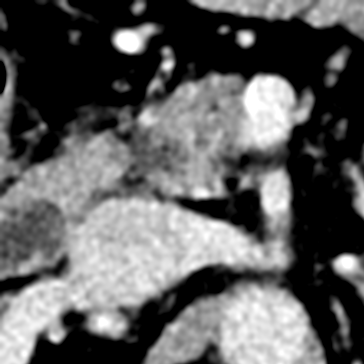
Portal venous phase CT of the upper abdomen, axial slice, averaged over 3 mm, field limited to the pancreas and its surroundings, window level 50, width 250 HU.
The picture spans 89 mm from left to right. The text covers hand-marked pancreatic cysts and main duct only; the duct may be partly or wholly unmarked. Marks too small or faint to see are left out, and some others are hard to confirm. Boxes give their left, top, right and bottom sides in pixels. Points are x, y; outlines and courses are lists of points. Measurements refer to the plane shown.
On this image: There is a pancreatic cystic lesion, measuring about 16 by 10 mm on this slice. Its attenuation is about 15 HU. The main duct crosses this plane, about 3 mm in diameter. Position of the cyst: left=128, top=126, right=190, bottom=174. Main duct at (200, 141).
Impression: Cystic lesion in the pancreas. Main pancreatic duct up to about 3 mm in this view.